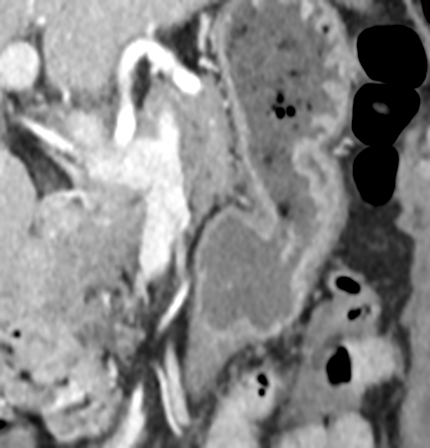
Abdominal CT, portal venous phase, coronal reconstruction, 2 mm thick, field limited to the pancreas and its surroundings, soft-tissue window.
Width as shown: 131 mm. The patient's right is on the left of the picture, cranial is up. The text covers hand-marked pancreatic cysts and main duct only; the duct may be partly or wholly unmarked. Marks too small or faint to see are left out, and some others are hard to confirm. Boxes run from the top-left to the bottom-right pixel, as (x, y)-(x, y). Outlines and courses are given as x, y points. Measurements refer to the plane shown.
On this image: No pancreatic cyst is seen on this plane. The main pancreatic duct meets this plane in two places, about 2 mm wide. First duct segment at (134, 202). Second duct segment: (199, 139).
Impression: Main pancreatic duct up to about 2 mm in this view.